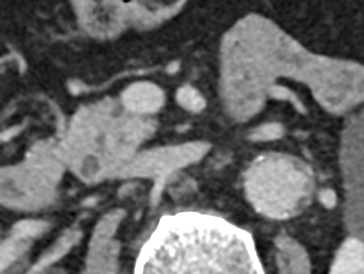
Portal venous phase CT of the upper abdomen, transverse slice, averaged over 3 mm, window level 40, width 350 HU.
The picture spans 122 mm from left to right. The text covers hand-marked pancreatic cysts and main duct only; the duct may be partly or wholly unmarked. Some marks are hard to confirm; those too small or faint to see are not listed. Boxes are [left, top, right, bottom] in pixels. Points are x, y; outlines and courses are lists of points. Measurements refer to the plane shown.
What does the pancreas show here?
There are two pancreatic cysts in view. They are listed from left to right on the picture. The first measures about 4 mm. The second is about 4 mm. The first lies about 5 mm from the main duct. The main pancreatic duct is cut across, about 2 mm in caliber. First cyst at (100, 138). Position of the second cyst: (116, 112). Position of the main duct: (120, 140).